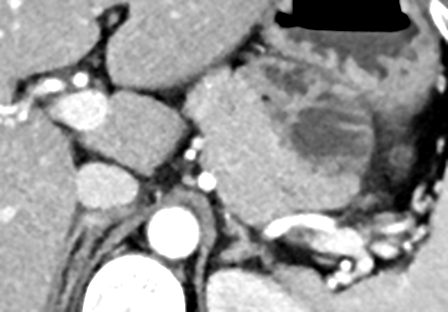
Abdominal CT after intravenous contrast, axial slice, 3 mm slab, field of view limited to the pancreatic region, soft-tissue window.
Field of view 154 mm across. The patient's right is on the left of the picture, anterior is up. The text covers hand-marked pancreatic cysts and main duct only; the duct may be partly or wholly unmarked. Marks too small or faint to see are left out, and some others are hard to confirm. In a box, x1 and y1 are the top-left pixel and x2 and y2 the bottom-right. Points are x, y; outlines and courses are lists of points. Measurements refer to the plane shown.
This slice does not pass through a cyst. The main pancreatic duct meets this plane in two places, about 2 mm in diameter. Position of the first duct segment: (233, 107). Second duct segment at (284, 189).